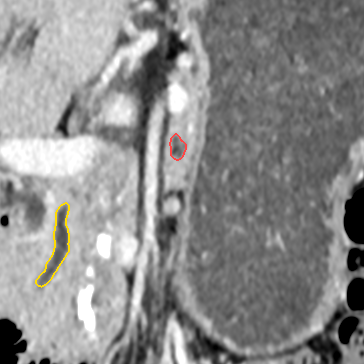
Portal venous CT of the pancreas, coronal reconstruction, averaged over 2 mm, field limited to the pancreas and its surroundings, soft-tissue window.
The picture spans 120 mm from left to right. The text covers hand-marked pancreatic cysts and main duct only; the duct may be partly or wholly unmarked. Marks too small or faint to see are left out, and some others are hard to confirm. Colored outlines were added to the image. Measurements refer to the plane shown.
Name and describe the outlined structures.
The red outline marks a pancreatic cyst. The structure outlined in yellow is the main pancreatic duct. Pancreatic cyst, about 8 by 4 mm in this plane. The main duct can be followed for about 30 mm on this plane, about 4 mm in caliber.